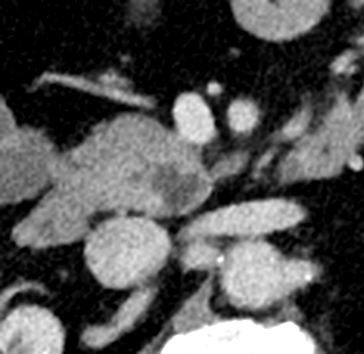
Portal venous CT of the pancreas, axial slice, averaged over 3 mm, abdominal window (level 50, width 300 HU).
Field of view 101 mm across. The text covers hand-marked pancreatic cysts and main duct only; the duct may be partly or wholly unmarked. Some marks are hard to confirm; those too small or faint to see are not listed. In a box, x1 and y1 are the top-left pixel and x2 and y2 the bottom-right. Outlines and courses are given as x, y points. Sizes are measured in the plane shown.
This slice shows a cystic lesion in the pancreas, about 15 by 12 mm. Its attenuation is about 20 HU. Outline of the cyst: 169,163 173,163 184,173 196,173 202,183 189,203 178,210 171,210 152,189 151,174 154,168 159,164.